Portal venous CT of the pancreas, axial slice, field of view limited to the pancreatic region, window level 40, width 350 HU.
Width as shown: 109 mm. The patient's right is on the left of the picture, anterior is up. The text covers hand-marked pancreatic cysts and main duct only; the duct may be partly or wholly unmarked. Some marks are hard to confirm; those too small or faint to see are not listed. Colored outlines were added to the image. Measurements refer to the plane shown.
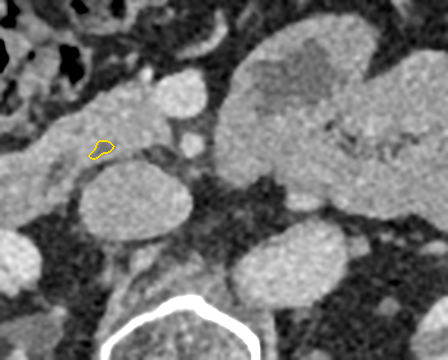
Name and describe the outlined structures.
The structure outlined in yellow is the main pancreatic duct. The main pancreatic duct is cut across, about 3 mm in diameter.